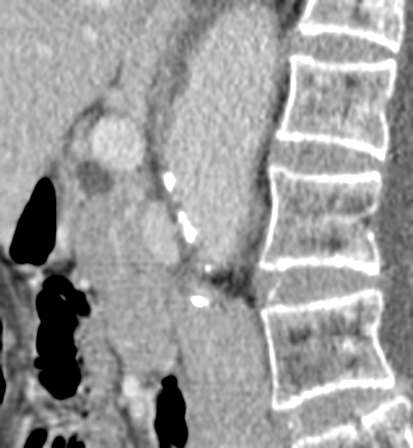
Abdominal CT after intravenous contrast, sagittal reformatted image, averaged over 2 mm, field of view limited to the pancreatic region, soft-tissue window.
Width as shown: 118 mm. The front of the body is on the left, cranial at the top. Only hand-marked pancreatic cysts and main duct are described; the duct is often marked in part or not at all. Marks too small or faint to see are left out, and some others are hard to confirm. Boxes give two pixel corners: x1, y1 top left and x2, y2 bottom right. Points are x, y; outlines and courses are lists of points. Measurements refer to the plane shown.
Description: There is a pancreatic cyst, measuring about 13 x 10 mm on this plane. Its attenuation is about 15 HU; the surrounding tissue measures about 95 HU. Outline of the cyst: 87,160 97,164 113,177 113,184 106,198 100,196 88,198 81,186 77,169 79,164.
Conclusion: Cyst in the pancreas.